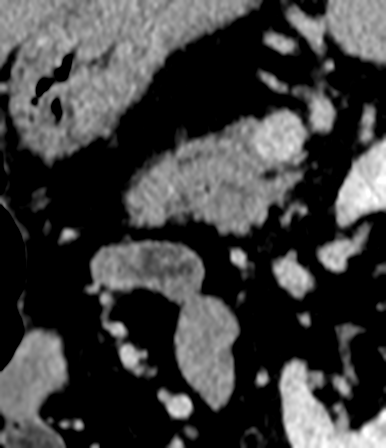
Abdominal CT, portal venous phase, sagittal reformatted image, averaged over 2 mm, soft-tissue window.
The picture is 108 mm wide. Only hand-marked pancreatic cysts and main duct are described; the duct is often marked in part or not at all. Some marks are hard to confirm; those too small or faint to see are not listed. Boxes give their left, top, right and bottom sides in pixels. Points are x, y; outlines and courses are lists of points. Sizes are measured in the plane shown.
- Main duct: The main duct is cut in two separate segments on this plane, about 4 mm in diameter.
- Position: First duct segment: (206, 186). Second duct segment at (240, 191).
- Impression: Main duct up to about 4 mm wide where seen.